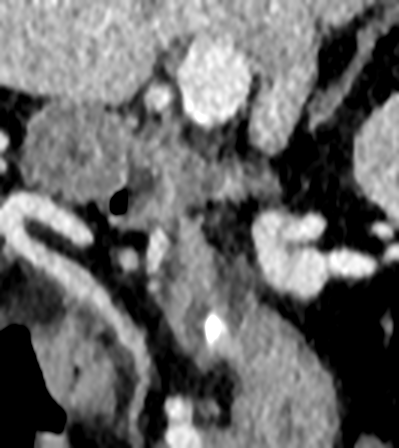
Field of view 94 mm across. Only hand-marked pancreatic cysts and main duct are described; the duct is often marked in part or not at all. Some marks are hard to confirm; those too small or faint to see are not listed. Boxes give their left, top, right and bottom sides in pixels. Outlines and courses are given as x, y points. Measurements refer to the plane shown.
Abdominal CT, portal venous phase, sagittal reformatted image, abdominal window (level 60, width 250 HU).
A cystic lesion is seen in the pancreas; it measures about 11 x 5 mm here. The main pancreatic duct is cut across, about 4 mm wide. Cyst at left=185, top=296, right=207, bottom=343. Main duct at (231, 302).